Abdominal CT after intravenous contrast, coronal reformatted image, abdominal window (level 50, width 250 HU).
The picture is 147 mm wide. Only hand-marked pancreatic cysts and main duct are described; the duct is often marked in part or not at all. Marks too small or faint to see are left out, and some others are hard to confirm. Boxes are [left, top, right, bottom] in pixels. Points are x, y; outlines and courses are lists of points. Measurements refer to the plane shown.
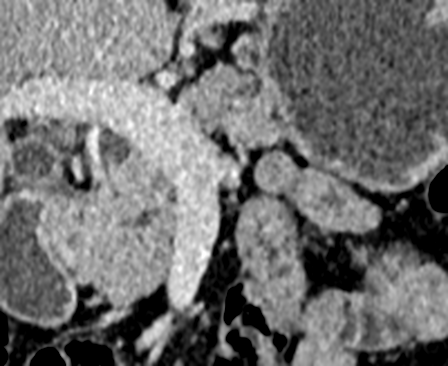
FINDINGS: No pancreatic cyst is seen on this plane. The main pancreatic duct meets this plane in two places, 2 to 4 mm in diameter. The first duct segment runs through 125,232 147,217. Position of the second duct segment: (244, 91).
IMPRESSION: Main pancreatic duct up to about 4 mm in this view.